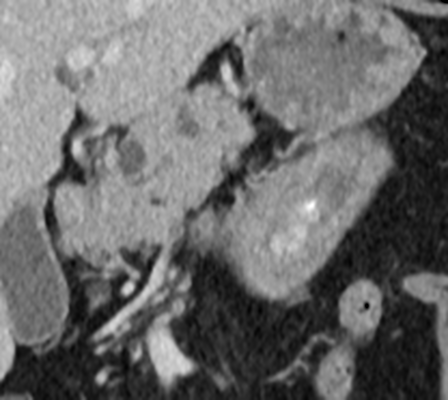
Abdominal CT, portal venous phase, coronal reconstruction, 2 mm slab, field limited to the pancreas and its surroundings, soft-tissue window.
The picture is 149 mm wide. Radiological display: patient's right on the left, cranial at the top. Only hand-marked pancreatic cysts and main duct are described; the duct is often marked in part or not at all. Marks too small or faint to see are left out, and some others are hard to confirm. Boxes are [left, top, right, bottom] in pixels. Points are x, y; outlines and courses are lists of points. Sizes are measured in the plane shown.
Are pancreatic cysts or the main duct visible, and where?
There are two pancreatic cystic lesions in view. From left to right on the picture: The first is about 1.2 x 1.0 cm. The second measures about 8 x 6 mm. The attenuation of the first is about 10 HU; the surrounding tissue measures about 80 HU. The main pancreatic duct is cut across, about 2 mm wide. First cyst: [116, 141, 146, 177]. Second cyst at [178, 121, 199, 137]. Main duct: (143, 178).